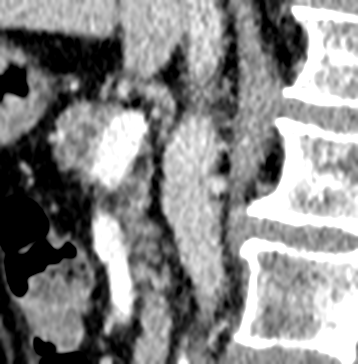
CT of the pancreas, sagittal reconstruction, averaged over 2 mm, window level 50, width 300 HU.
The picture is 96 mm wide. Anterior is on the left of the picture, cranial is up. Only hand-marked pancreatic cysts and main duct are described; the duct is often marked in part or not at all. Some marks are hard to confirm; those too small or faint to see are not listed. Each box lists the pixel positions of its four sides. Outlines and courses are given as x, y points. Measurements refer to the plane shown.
A cystic lesion is seen in the pancreas; it measures about 6 x 3 mm here. The main duct crosses this plane, about 2 mm wide. Cyst: left=68, top=138, right=87, bottom=150. Main duct at (86, 130).